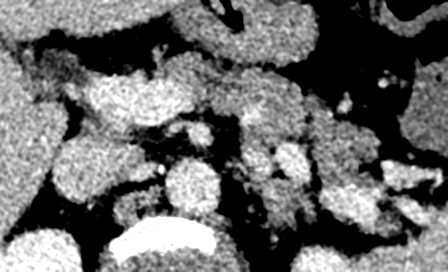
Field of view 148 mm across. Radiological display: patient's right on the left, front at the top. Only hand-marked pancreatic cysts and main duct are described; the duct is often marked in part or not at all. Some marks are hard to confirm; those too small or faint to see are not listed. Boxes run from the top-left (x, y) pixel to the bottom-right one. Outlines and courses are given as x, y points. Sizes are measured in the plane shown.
Abdominal CT, portal venous phase, transverse slice, field of view limited to the pancreatic region, window level 70, width 220 HU.
This slice does not pass through a cyst. The main pancreatic duct runs in this plane for about 15 mm, about 3 mm wide. Course of the main duct: 198,73 222,84 238,87.